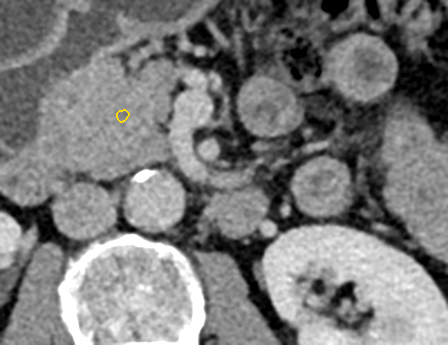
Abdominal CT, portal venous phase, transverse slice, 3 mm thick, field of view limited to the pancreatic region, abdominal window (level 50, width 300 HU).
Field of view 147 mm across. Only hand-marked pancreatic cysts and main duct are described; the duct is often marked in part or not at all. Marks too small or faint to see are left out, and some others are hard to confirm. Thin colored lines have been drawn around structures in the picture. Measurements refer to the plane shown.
The yellow outline marks the main pancreatic duct. No pancreatic cyst is seen on this slice. The main pancreatic duct is cut across, about 2 mm in diameter.